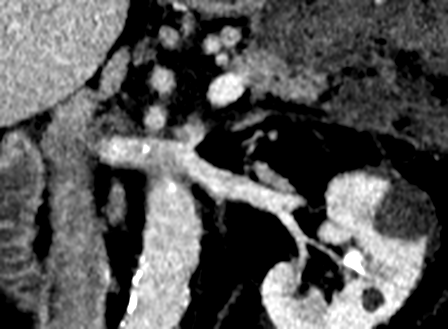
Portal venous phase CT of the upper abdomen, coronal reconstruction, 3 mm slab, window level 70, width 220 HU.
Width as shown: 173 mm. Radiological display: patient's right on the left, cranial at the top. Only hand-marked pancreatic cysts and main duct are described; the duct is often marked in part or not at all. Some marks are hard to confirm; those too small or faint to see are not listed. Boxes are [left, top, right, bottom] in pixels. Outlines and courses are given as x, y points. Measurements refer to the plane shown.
This plane does not pass through a cyst. The main pancreatic duct meets this plane in two places, 3 to 6 mm in diameter. Position of the first duct segment: (276, 79). Second duct segment: (344, 112).